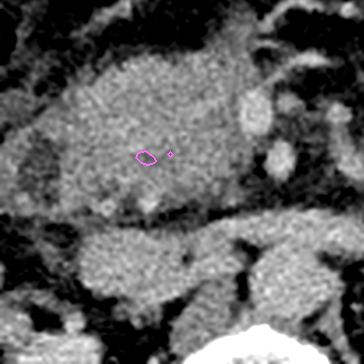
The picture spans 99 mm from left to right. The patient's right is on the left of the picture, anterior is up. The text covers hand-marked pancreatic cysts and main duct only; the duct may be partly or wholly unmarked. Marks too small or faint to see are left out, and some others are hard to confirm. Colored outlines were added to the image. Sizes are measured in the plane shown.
Abdominal CT, portal venous phase, transverse slice, 3 mm slab, soft-tissue window.
- Outlines: The structure outlined in pink is a cystic lesion of the pancreas.
- Cysts: There is a pancreatic cyst, measuring about 5 mm on this slice.
- Impression: Cyst in the pancreas.